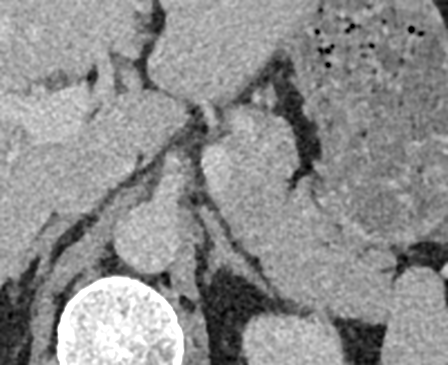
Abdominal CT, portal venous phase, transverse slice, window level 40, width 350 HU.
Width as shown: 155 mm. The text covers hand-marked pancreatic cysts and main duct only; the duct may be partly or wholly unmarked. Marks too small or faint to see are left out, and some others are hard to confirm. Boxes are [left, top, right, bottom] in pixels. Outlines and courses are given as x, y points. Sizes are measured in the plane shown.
No pancreatic cyst is seen on this slice. The main pancreatic duct is cut across, about 3 mm in caliber. Main duct: (269, 163).